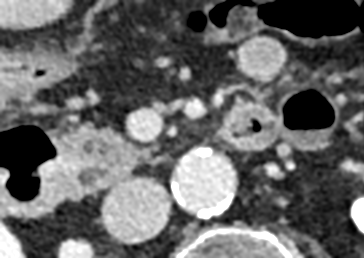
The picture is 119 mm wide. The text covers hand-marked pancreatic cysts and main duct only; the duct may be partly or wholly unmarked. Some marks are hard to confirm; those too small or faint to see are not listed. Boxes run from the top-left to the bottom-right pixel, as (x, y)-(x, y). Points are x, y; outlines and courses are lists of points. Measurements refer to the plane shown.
Abdominal CT after intravenous contrast, axial slice, field limited to the pancreas and its surroundings, soft-tissue window.
FINDINGS: This slice shows a cystic lesion in the pancreas, about 4 mm. Cyst at (88, 146).
Summary: Cystic lesion in the pancreas.